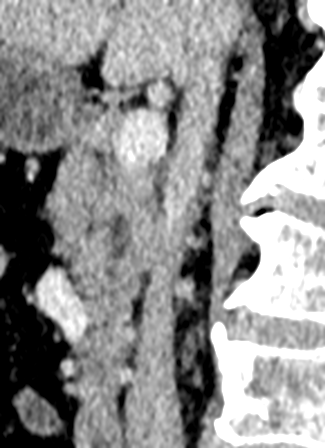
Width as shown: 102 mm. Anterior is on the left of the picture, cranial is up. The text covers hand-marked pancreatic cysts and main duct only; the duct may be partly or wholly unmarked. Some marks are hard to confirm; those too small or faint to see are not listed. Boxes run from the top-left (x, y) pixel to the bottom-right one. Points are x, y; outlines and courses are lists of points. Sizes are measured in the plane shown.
CT of the pancreas, sagittal reformatted image, window level 50, width 250 HU.
{"cysts": "There is a pancreatic cyst, measuring about 5 mm on this plane.", "measurements": "It lies about 7 mm from the main duct.", "main duct": "The main pancreatic duct meets this plane in two places, 3 to 6 mm in caliber.", "position": "Cyst at (90, 226). First duct segment at (99, 156). Second duct segment: (120, 245).", "impression": "5 mm cyst in the pancreas. Main duct up to about 6 mm wide where seen."}